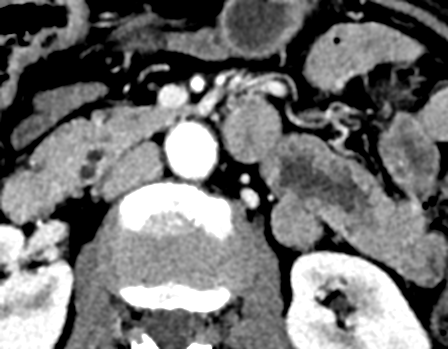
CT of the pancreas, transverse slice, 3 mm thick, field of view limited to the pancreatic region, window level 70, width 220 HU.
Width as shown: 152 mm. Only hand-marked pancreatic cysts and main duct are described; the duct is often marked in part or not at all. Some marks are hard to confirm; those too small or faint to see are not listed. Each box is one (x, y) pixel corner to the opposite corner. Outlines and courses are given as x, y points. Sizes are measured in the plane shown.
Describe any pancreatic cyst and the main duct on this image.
No pancreatic cyst is seen on this slice. The main duct crosses this plane, about 4 mm in caliber. Main duct: (92, 156).